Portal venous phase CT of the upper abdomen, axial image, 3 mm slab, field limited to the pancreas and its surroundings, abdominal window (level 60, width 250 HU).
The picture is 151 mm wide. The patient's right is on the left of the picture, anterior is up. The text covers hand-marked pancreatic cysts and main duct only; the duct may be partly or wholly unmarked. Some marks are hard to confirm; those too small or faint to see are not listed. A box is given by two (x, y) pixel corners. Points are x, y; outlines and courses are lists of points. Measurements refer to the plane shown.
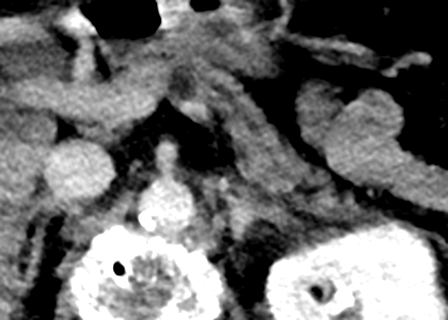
On this image: There is a pancreatic cyst, measuring about 12 by 10 mm on this slice. It measures about -20 HU, against about 50 HU in the tissue around it. The main pancreatic duct can be followed for about 30 mm in one stretch, and one shorter segment is also cut; it is 2 to 4 mm in diameter. The edge of the cyst runs through (179, 66) (185, 66) (188, 68) (193, 77) (195, 87) (194, 93) (191, 96) (183, 99) (173, 98) (168, 95) (169, 77) (172, 71). Course of the first duct segment: (209, 81) (229, 98) (240, 112) (257, 131). Second duct segment: (268, 149).
Impression: Pancreatic cyst. Main pancreatic duct up to about 4 mm in this view.